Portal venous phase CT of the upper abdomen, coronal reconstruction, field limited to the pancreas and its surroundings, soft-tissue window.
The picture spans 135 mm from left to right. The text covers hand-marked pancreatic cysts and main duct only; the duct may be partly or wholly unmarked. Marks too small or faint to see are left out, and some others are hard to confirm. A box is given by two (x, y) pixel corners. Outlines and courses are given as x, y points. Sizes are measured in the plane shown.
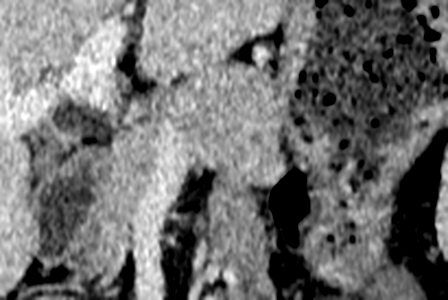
The main pancreatic duct is cut across, about 2 mm in diameter. Main duct at (254, 138).